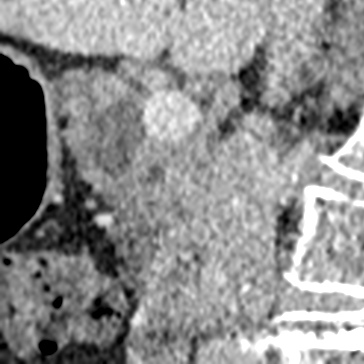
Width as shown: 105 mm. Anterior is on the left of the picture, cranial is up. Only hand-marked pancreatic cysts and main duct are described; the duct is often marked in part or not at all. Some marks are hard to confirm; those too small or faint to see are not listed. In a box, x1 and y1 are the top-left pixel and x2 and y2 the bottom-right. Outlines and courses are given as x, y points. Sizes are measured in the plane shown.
Abdominal CT, portal venous phase, sagittal reformat, soft-tissue window.
- Cysts: This plane shows a cystic lesion in the pancreas, about 23 by 17 mm.
- Measurements: Its attenuation is about 30 HU; the surrounding tissue measures about 75 HU.
- Main duct: The main duct crosses this plane, about 4 mm in diameter.
- Position: Cyst at x1=81 y1=95 x2=145 y2=169. Position of the main duct: (155, 174).
- Impression: Cystic lesion in the pancreas. Main pancreatic duct up to about 4 mm in this view.